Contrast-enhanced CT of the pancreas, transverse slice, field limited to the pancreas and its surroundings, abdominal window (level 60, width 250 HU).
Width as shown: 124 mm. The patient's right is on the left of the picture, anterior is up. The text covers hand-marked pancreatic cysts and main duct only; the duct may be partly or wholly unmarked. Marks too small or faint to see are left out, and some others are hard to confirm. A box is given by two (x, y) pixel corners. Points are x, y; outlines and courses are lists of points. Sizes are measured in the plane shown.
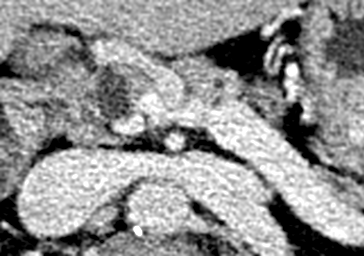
The main pancreatic duct meets this plane in two places, about 3 mm wide. Position of the first duct segment: (218, 83). Course of the second duct segment: (337, 186) (359, 196).